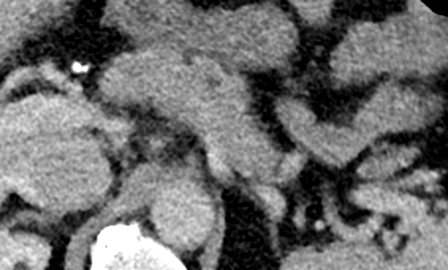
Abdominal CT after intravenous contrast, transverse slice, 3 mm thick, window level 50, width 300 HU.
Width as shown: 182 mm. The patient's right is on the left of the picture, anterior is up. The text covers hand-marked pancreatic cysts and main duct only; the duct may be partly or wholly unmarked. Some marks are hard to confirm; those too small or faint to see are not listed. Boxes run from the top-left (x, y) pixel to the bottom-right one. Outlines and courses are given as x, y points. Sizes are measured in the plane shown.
Description: Pancreatic cystic lesion, about 6 by 4 mm in this plane. Cyst at (208, 77) to (220, 86).
Summary: Pancreatic cystic lesion.